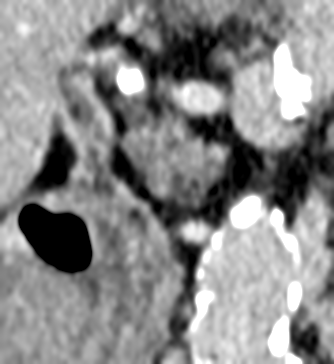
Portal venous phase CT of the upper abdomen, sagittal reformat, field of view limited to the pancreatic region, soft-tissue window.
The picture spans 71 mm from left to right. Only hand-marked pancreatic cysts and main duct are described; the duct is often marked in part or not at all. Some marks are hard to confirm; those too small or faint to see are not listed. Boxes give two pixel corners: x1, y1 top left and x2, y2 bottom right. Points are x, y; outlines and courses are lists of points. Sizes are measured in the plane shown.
A cystic lesion is seen in the pancreas; it measures about 7 x 6 mm here. Position of the cyst: x1=170 y1=172 x2=199 y2=198.